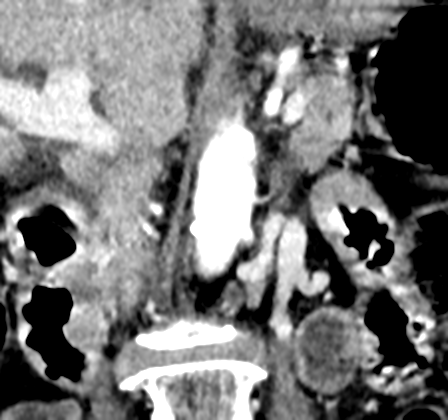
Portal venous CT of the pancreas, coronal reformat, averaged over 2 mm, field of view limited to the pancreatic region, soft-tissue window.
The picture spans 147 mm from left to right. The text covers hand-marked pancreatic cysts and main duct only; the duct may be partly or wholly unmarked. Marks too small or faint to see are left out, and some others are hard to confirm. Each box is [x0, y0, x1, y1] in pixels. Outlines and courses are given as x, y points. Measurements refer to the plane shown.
{"cysts": "No pancreatic cyst is seen on this plane.", "main duct": "The main duct crosses this plane, about 2 mm in caliber.", "position": "Position of the main duct: (329, 115).", "impression": "Main pancreatic duct up to about 2 mm in this view."}